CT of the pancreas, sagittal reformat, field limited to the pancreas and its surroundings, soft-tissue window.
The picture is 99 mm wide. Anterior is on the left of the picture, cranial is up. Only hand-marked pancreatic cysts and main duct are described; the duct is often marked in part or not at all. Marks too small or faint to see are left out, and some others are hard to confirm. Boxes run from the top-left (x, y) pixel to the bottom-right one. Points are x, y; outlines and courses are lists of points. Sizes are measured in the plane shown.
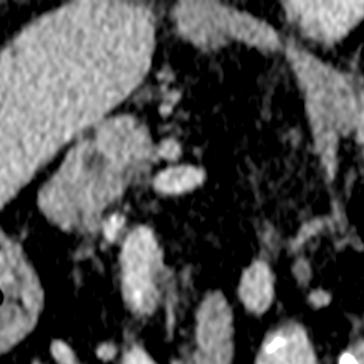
A single pancreatic lesion appears as two separate cystic areas that join on other planes. From left to right on the picture: The first is about 6 mm. The second is about 10 x 6 mm. First part: (83, 152) to (105, 173). Outline of the second part: 131,163 137,167 147,167 149,169 150,174 148,178 139,186 134,186 115,175 117,171.